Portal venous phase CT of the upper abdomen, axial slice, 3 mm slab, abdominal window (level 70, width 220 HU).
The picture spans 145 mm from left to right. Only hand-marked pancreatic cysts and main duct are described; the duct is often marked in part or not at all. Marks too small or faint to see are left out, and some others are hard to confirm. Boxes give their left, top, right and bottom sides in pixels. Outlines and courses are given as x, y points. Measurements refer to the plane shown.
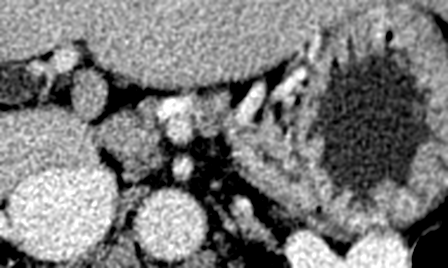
Description: This slice does not pass through a cyst. The main duct can be followed for about 20 mm on this slice, about 3 mm wide. Course of the main duct: (259, 151) (281, 168) (295, 179).
Impression: Main duct up to about 3 mm wide where seen.